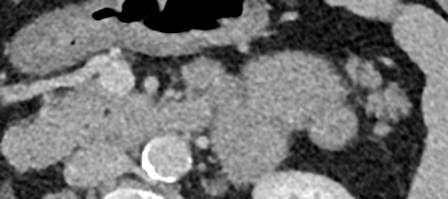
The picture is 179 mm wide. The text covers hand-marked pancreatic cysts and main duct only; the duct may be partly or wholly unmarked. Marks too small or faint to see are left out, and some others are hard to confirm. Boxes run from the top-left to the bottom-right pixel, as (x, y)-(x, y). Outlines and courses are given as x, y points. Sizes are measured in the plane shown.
Portal venous phase CT of the upper abdomen, transverse slice, 3 mm thick, field limited to the pancreas and its surroundings, window level 40, width 350 HU.
A cyst is seen in the pancreas; it measures about 3 mm here. Position of the cyst: (107, 112).